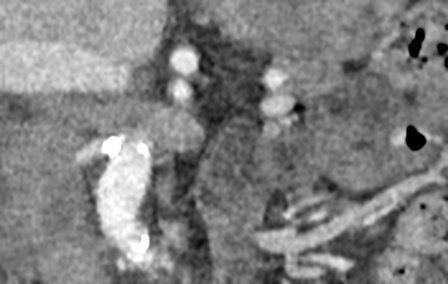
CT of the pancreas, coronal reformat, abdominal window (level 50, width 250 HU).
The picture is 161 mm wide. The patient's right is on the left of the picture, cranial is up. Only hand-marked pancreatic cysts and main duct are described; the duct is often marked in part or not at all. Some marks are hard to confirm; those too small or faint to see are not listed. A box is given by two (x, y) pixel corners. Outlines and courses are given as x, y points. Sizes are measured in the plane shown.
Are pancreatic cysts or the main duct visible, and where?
No pancreatic cyst is seen on this plane. The main duct crosses this plane, about 3 mm in caliber. Position of the main duct: (323, 76).